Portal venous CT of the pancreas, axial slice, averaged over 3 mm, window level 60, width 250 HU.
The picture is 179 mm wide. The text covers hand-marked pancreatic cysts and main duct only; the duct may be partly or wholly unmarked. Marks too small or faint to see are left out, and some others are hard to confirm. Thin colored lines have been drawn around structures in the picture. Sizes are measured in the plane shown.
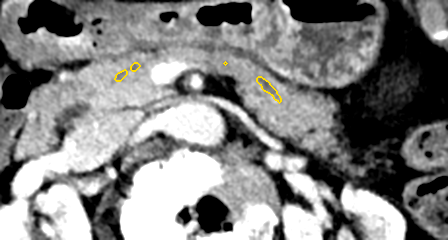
FINDINGS: The structure outlined in yellow is the main pancreatic duct. No pancreatic cyst is seen on this slice. The main duct is cut in three separate segments on this slice, about 3 mm wide.
IMPRESSION: Main pancreatic duct up to about 3 mm in this view.